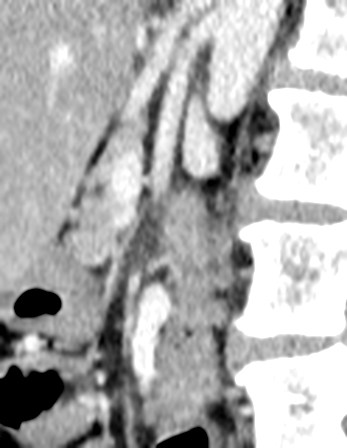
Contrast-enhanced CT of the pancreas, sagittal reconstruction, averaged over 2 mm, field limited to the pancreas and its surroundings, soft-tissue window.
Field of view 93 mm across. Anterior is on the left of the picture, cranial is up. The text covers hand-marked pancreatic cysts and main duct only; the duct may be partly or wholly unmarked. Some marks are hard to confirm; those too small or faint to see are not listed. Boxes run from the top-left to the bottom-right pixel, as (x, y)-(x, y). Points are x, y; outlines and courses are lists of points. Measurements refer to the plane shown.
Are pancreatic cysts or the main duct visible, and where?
This plane does not pass through a cyst. The main duct crosses this plane, about 4 mm wide. Main duct: (98, 191).